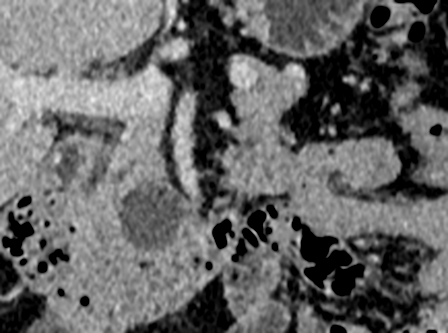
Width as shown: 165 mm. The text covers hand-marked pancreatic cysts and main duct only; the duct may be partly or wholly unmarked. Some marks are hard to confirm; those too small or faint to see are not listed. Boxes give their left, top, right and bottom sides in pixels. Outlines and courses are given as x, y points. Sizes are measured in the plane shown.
Abdominal CT, portal venous phase, coronal reconstruction, field limited to the pancreas and its surroundings, soft-tissue window.
Description: There is a pancreatic cystic lesion, measuring about 2.7 x 2.4 cm on this plane. It measures about 10 HU, against about 70 HU in the tissue around it. The distance from it to the main pancreatic duct is about 7 mm. The main pancreatic duct is cut across, about 2 mm in caliber. Outline of the cyst: (146, 179) (160, 185) (170, 193) (178, 195) (179, 205) (183, 211) (183, 218) (173, 233) (174, 240) (171, 243) (168, 243) (163, 247) (154, 250) (137, 248) (128, 241) (124, 237) (121, 230) (121, 223) (118, 216) (118, 212) (122, 208) (122, 201) (124, 197) (129, 191) (142, 186). Main duct at (132, 162).
Conclusion: 27 mm cystic lesion in the pancreas. Main pancreatic duct up to about 2 mm in this view.